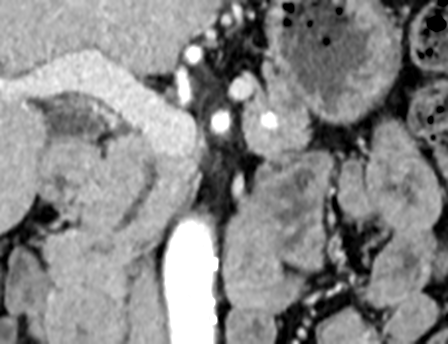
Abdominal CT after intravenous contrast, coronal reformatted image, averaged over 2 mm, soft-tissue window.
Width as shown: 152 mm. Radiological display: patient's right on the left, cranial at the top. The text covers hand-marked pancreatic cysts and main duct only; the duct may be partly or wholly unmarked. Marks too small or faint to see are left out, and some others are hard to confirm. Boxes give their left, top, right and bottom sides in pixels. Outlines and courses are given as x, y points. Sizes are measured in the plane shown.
No pancreatic cyst is seen on this plane. The main pancreatic duct runs in this plane for about 30 mm, about 4 mm in caliber. The main duct runs through (116, 228) (133, 210) (147, 188) (150, 165).